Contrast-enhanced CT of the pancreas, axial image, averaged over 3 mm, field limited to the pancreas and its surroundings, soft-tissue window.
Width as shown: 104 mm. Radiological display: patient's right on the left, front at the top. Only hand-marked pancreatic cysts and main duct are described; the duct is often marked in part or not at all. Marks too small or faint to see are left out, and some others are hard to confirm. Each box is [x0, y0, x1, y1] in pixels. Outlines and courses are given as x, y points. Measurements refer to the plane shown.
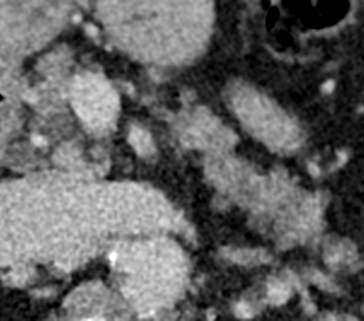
{"cysts": "Pancreatic cyst, about 8 x 6 mm in this plane.", "position": "Cyst at [235, 177, 257, 199].", "impression": "Pancreatic cyst."}